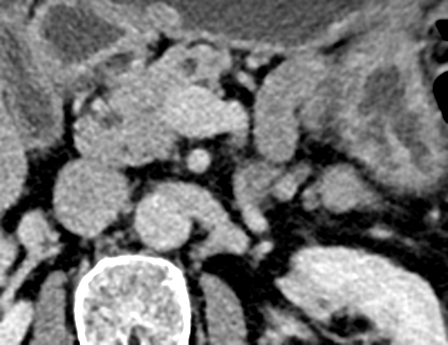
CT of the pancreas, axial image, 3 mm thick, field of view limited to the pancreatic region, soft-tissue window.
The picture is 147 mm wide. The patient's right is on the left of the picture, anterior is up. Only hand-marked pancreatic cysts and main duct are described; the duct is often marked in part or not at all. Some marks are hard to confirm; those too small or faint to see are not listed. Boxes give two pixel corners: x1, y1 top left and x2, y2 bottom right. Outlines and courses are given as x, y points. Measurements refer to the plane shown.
This slice does not pass through a cyst. The main duct crosses this plane, about 5 mm wide. Position of the main duct: (189, 65).